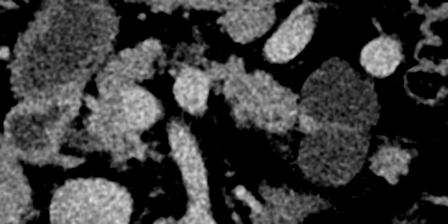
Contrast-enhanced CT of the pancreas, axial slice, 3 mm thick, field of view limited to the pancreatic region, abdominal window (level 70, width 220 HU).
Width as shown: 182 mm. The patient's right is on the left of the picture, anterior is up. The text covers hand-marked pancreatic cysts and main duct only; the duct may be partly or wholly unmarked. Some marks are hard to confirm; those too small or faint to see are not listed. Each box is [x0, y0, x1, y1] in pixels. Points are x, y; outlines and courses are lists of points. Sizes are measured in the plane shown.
Findings: There is a pancreatic cyst, measuring about 5.3 x 3.3 cm on this slice. It measures about 5 HU. Outline of the cyst: 332,57 337,57 347,62 362,76 368,78 379,101 378,118 366,130 368,139 363,144 364,161 357,173 343,185 317,184 304,177 297,159 300,141 320,124 302,103 300,97 302,86 314,70.
Impression: Pancreatic cyst, up to 53 mm.